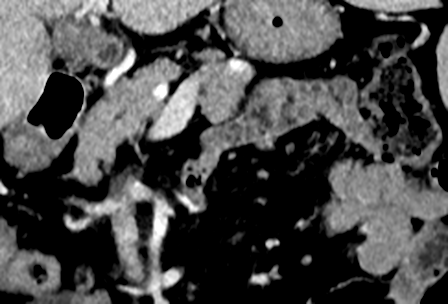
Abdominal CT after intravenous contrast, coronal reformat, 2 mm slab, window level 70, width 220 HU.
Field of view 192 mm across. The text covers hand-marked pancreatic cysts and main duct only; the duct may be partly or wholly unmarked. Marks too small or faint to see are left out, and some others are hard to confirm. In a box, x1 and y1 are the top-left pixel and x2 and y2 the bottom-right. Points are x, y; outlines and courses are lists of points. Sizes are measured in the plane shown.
{"cysts": "No pancreatic cyst is seen on this plane.", "main duct": "The main duct crosses this plane, about 3 mm in diameter.", "position": "Position of the main duct: (119, 115).", "impression": "Main duct up to about 3 mm wide where seen."}